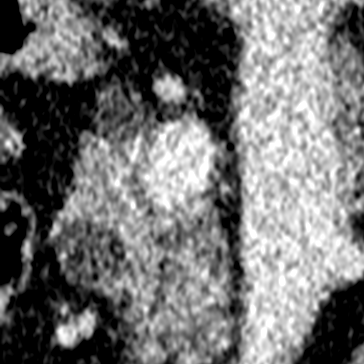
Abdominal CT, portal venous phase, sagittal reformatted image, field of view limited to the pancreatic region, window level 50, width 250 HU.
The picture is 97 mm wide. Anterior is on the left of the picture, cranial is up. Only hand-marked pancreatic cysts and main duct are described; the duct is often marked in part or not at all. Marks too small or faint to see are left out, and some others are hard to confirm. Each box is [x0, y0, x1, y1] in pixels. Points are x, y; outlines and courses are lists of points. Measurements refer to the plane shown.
Findings: Six cystic areas are seen in the pancreas on this plane. They are listed from left to right, the upper first where one lies above another. The first is about 23 x 16 mm. The second is about 16 by 12 mm. The third is about 11 by 8 mm. The fourth measures about 7 x 4 mm. The fifth is about 3 mm. The sixth is about 6 x 3 mm. The third, fifth and sixth are parts of one lesion that join on other planes. The third and fourth lie within 3 mm of each other; together they span about 17 x 11 mm. The attenuation of the first is about 10 HU. The second measures about 0 HU. Outline of the first area: 83,220 88,220 99,227 111,227 115,230 130,266 128,272 108,279 96,280 89,284 76,279 68,272 64,263 66,260 65,254 53,246 51,240 59,233 63,223. Outline of the second area: 113,91 118,91 131,97 131,106 137,119 143,124 143,128 139,132 114,149 108,144 98,129 102,116 99,104. The edge of the third area runs through 164,254 168,256 172,264 180,268 179,278 184,284 183,290 179,290 175,284 171,283 167,284 161,293 156,293 154,277 158,270 159,261. Position of the fourth area: [157, 233, 182, 247]. Position of the fifth area: (163, 337). Sixth area: [190, 338, 211, 350].
Impression: Four cystic lesions of the pancreas on this image.